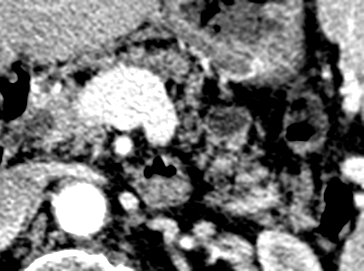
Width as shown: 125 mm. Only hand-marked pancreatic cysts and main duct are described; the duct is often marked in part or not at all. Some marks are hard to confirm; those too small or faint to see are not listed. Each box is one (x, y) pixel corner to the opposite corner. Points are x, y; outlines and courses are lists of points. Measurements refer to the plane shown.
CT of the pancreas, axial slice, abdominal window (level 60, width 250 HU).
FINDINGS: A cystic lesion is seen in the pancreas; it measures about 14 x 10 mm here. Its attenuation is about 0 HU. Position of the cyst: (206, 107) to (246, 136).
Conclusion: 14 mm cystic lesion in the pancreas.